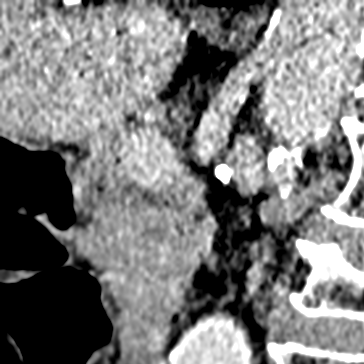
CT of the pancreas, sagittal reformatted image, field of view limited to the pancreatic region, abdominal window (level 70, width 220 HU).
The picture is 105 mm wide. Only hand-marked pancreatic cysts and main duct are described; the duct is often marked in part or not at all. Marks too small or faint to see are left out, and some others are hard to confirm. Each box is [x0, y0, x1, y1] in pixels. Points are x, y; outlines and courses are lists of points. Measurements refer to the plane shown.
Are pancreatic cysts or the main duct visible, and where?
There is a pancreatic cyst, measuring about 6 x 3 mm on this plane. The main pancreatic duct is cut across, about 3 mm in diameter. Position of the cyst: [90, 180, 104, 196]. Position of the main duct: (147, 197).